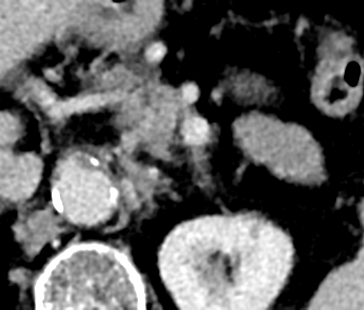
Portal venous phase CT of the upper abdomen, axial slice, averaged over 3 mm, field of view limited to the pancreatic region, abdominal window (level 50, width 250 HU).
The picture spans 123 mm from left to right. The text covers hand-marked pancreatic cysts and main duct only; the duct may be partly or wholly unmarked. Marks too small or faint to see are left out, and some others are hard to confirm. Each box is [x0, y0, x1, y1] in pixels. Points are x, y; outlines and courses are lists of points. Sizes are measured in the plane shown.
There are two pancreatic cysts in view. From left to right on the picture: The first measures about 4 mm. The second measures about 8 by 6 mm. The second measures about 10 HU, against about 35 HU in the tissue around it. Position of the first cyst: (93, 83). Position of the second cyst: [127, 56, 148, 74].